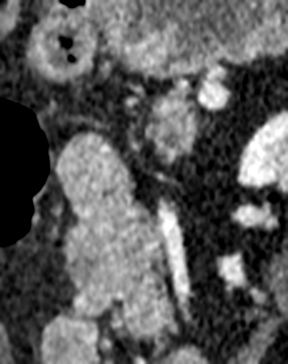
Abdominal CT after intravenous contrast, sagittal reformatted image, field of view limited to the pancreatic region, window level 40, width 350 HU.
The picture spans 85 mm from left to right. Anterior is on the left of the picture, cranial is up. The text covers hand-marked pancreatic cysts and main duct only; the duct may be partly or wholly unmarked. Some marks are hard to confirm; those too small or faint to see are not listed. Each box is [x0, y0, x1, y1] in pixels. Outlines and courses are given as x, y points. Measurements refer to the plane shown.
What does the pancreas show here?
Pancreatic cystic lesion, about 5 mm in this plane. Cyst at (171, 139).